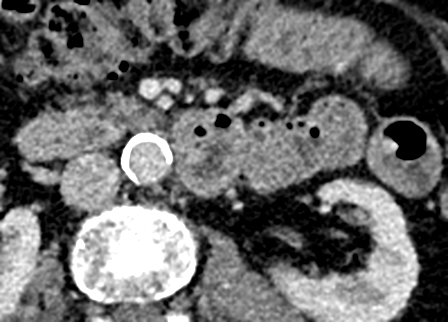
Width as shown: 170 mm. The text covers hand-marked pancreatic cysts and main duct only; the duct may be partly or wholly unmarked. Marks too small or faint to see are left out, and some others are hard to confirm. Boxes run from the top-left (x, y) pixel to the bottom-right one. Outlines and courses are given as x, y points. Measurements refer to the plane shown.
Abdominal CT after intravenous contrast, transverse slice, 3 mm thick, window level 50, width 300 HU.
- Cysts: No pancreatic cyst is seen on this slice.
- Main duct: The main pancreatic duct is cut across, about 4 mm in caliber.
- Position: Position of the main duct: (99, 131).
- Impression: Main duct up to about 4 mm wide where seen.